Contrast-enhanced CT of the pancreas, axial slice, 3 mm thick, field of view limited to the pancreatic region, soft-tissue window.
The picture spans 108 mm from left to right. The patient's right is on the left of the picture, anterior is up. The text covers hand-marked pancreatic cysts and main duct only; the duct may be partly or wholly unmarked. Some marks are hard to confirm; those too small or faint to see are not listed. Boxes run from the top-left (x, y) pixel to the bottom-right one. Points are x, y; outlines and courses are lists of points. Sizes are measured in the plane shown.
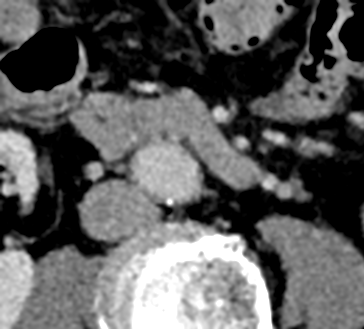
{"cysts": "A cyst is seen in the pancreas; it measures about 4 mm here.", "position": "Cyst: (100, 119).", "impression": "Pancreatic cyst."}